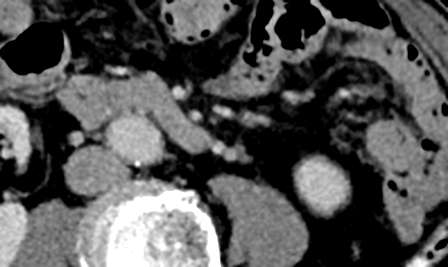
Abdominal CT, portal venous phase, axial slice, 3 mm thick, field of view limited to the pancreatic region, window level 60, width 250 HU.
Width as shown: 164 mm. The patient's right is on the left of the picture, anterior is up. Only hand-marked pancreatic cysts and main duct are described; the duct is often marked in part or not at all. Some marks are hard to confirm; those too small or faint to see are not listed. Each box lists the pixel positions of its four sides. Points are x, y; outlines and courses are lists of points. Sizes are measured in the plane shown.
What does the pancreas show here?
Pancreatic cyst, about 4 mm in this plane. Cyst: (80, 96).